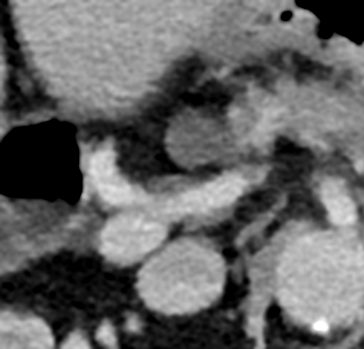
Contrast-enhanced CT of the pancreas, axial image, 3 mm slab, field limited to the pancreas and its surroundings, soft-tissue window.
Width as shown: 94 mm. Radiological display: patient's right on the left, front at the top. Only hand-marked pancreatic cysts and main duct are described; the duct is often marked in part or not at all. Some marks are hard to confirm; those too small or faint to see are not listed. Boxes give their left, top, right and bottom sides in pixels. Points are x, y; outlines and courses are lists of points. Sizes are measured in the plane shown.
{"cysts": "Pancreatic cystic lesion, about 17 by 15 mm in this plane.", "measurements": "Its attenuation is about 15 HU.", "position": "Outline of the cyst: (188, 111) (198, 111) (207, 115) (228, 133) (231, 143) (225, 153) (195, 166) (185, 166) (173, 158) (166, 146) (166, 135) (172, 121) (181, 113).", "impression": "17 mm cystic lesion in the pancreas."}